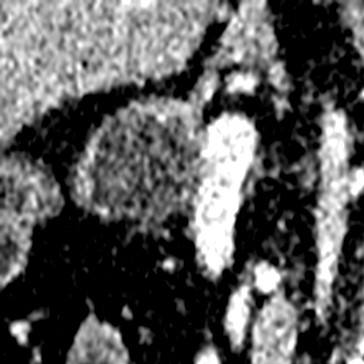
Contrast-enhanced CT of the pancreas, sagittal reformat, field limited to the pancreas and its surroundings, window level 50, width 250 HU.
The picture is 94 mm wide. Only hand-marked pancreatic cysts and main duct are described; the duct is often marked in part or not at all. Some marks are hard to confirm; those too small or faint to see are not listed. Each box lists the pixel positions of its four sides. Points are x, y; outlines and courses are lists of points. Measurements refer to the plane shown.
FINDINGS: This plane shows a cystic lesion in the pancreas, about 31 x 27 mm. Its attenuation is about 10 HU. Outline of the cyst: (136, 112) (163, 121) (182, 122) (185, 126) (183, 138) (197, 153) (196, 160) (201, 179) (199, 184) (184, 192) (175, 207) (167, 212) (141, 214) (131, 207) (112, 211) (90, 199) (93, 183) (89, 175) (89, 166) (98, 150) (101, 134) (113, 121) (128, 119).
Summary: Cystic lesion in the pancreas.